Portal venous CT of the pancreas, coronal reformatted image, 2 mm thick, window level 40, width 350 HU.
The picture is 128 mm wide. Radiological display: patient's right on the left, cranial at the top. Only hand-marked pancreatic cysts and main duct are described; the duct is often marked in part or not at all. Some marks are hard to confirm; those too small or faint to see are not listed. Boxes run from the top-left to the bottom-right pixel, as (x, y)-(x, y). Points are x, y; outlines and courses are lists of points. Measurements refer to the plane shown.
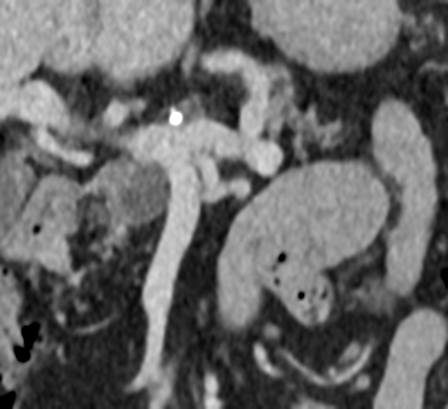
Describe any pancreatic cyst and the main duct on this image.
There is a pancreatic cystic lesion, measuring about 18 x 14 mm on this plane. It measures about 5 HU, against about 70 HU in the tissue around it. Cyst: (118, 162)-(168, 218).